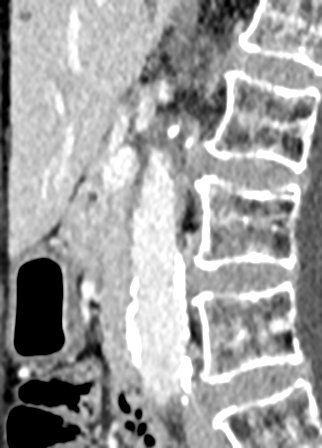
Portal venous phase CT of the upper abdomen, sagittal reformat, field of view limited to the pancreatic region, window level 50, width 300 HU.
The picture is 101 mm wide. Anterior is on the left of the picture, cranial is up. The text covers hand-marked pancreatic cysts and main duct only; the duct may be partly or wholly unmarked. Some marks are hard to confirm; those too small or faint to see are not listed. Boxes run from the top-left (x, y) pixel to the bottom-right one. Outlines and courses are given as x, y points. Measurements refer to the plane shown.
FINDINGS: No pancreatic cyst is seen on this plane. The main duct crosses this plane, about 3 mm in caliber. Main duct: (92, 197).
Summary: Main duct up to about 3 mm wide where seen.